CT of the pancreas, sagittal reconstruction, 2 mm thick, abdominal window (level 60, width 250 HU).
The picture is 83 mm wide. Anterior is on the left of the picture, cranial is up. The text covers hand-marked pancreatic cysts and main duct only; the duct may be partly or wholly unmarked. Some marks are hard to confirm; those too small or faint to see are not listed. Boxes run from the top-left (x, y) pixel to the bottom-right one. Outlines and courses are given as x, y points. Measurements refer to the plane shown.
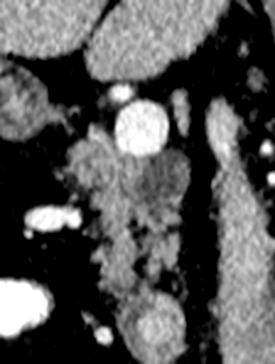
Pancreatic cystic lesion, about 22 by 13 mm in this plane. It measures about 20 HU. The main pancreatic duct is cut across, about 2 mm in diameter. Outline of the cyst: 168,151 181,158 181,161 175,168 179,178 177,183 179,193 170,199 171,207 161,211 160,220 156,220 148,213 143,204 137,203 137,185 149,167 150,161 155,156. Main duct: (126, 194).